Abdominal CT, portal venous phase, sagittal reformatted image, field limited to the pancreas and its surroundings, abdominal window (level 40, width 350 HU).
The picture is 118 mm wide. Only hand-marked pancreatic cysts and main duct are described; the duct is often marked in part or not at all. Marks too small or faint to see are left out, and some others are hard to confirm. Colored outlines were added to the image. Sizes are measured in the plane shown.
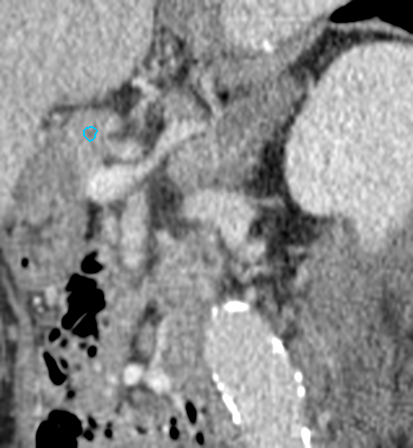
FINDINGS: The blue outline marks the main pancreatic duct. This plane does not pass through a cyst. The main duct crosses this plane, about 3 mm in diameter.
Impression: Main pancreatic duct up to about 3 mm in this view.